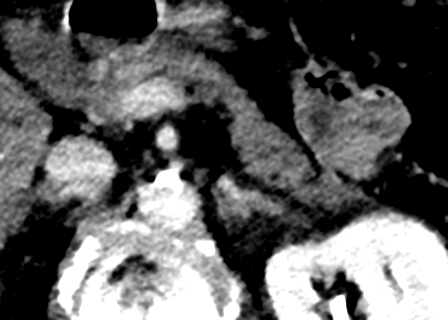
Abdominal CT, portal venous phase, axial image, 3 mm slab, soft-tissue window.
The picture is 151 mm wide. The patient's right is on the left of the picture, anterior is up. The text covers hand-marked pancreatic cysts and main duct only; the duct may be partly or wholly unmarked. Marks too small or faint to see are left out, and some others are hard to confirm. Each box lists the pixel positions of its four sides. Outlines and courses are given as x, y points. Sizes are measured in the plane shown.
A cyst is seen in the pancreas; it measures about 5 mm here. Position of the cyst: (156, 72).